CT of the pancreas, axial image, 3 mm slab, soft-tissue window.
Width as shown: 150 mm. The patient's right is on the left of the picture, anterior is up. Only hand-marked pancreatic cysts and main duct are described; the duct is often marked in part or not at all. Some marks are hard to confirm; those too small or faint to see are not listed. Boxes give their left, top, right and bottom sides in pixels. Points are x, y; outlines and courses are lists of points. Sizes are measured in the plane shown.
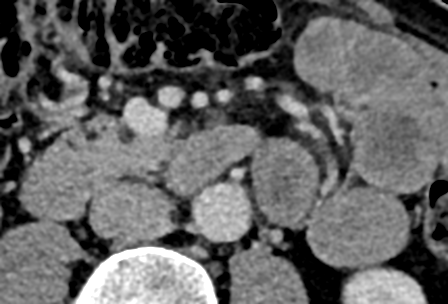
On this image: A cyst is seen in the pancreas; it measures about 6 mm here. It lies less than 1 mm from the main pancreatic duct on this image. The main duct crosses this plane, about 2 mm in caliber. Cyst at left=118, top=126, right=133, bottom=143. Main duct: (135, 135).
IMPRESSION: Cyst in the pancreas. Main duct up to about 2 mm wide where seen.